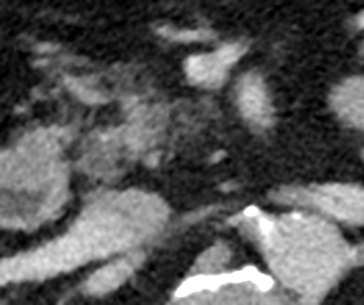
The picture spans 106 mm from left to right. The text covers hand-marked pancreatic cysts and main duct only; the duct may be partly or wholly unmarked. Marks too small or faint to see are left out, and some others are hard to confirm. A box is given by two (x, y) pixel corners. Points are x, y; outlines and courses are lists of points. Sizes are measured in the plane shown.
CT of the pancreas, axial slice, 3 mm thick, field of view limited to the pancreatic region, soft-tissue window.
- Cysts: Pancreatic cyst, about 9 x 8 mm in this plane.
- Measurements: It measures about -65 HU.
- Position: Cyst at (94, 101)-(123, 127).
- Impression: Pancreatic cyst.